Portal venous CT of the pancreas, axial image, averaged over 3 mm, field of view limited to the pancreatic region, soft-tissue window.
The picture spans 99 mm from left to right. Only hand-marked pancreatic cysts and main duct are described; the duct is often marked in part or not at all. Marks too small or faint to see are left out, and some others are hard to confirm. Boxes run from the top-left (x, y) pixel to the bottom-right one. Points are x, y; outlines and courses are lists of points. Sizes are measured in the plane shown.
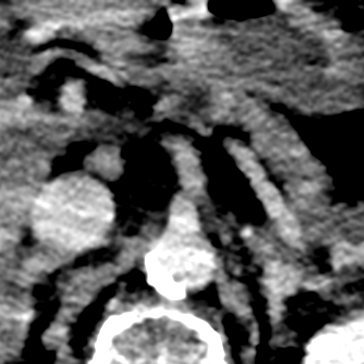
Pancreatic cyst, about 8 x 6 mm in this plane. Cyst at (182, 88) to (209, 112).